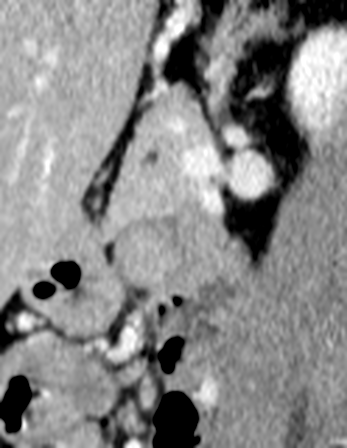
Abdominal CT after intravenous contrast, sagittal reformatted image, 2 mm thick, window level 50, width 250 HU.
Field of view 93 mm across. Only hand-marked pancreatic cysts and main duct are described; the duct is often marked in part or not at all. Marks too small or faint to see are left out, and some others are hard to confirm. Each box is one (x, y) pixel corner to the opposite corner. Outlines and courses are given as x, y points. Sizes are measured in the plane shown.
Description: No pancreatic cyst is seen on this plane. The main duct crosses this plane, about 4 mm in caliber. Main duct at (151, 158).
Impression: Main pancreatic duct up to about 4 mm in this view.